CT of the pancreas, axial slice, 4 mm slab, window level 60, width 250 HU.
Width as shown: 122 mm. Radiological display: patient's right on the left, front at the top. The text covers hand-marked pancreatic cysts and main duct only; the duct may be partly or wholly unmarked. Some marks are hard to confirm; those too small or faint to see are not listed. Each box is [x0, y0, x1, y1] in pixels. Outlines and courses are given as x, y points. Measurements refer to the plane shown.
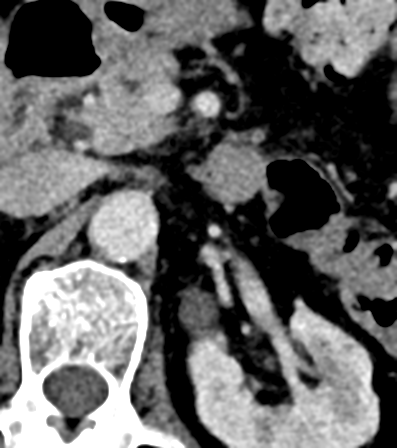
{"cysts": "No pancreatic cyst is seen on this slice.", "main duct": "The main duct crosses this plane, about 4 mm wide.", "position": "Position of the main duct: (131, 86).", "impression": "Main duct up to about 4 mm wide where seen."}